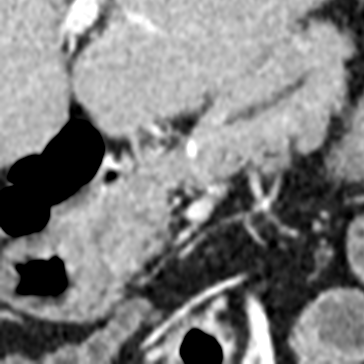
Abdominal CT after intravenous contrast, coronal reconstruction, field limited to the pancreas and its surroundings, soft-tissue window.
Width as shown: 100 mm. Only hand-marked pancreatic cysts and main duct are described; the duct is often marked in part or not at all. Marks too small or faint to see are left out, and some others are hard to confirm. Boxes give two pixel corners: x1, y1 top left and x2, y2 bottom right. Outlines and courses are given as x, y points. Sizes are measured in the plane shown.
A 25 mm stretch of the main pancreatic duct lies in the plane, about 2 mm in caliber. The main duct runs through 228,121 254,108 281,95 305,78.